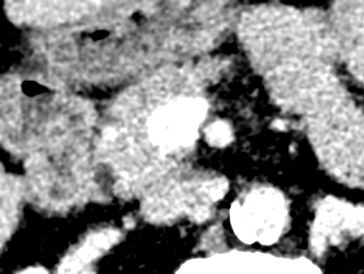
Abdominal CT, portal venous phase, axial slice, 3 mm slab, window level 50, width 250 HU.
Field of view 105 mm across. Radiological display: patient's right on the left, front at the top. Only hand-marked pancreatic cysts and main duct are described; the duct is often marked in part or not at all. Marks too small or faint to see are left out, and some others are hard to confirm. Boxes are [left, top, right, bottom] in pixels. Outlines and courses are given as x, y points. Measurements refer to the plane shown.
Pancreatic cystic lesion, about 6 by 4 mm in this plane. Position of the cyst: [171, 75, 186, 93].